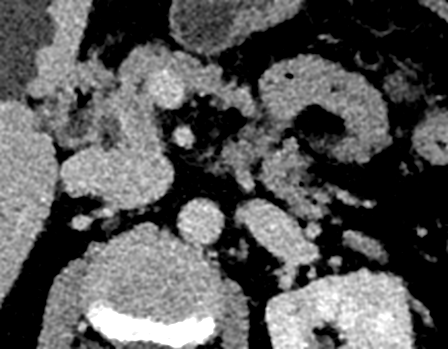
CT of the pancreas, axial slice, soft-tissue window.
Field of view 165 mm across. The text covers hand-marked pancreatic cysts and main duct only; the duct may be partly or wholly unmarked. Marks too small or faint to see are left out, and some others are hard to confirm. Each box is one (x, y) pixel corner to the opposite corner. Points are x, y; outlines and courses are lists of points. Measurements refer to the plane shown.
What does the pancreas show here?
The main pancreatic duct is cut across, about 3 mm wide. Main duct at (139, 85).